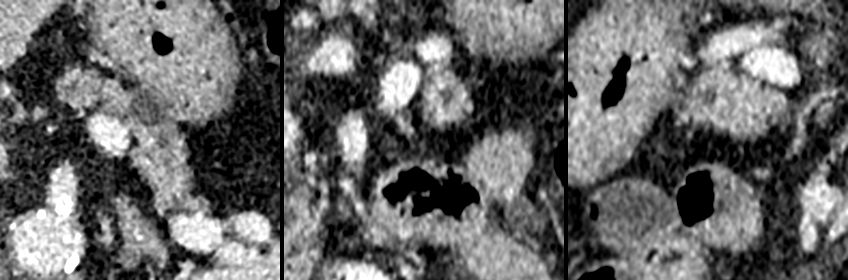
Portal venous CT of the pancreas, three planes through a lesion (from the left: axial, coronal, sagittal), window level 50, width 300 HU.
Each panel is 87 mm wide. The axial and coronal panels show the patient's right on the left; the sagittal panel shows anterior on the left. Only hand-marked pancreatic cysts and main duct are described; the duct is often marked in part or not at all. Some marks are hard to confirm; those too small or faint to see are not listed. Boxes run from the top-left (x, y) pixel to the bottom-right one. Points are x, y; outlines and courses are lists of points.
Pancreatic cystic lesion, seen in three planes. On these planes it measures about 3 mm transverse, 4 mm anteroposterior and 6 mm craniocaudal. Two further cystic lesions are also in view. Cyst on the axial panel: (162, 141). Position of the cyst on the coronal panel: (441, 86) to (451, 104). Position of the cyst on the sagittal panel: (704, 86) to (716, 105).